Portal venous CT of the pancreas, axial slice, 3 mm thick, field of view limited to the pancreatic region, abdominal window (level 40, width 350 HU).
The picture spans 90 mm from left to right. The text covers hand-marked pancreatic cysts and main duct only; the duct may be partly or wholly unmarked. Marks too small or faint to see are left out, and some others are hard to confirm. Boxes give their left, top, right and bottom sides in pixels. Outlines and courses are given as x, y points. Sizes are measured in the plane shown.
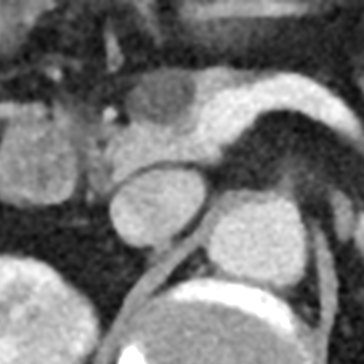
- Cysts: Pancreatic cyst, about 19 x 15 mm in this plane.
- Measurements: It measures about 10 HU.
- Position: Cyst: left=125, top=67, right=193, bottom=125.
- Impression: Pancreatic cyst.